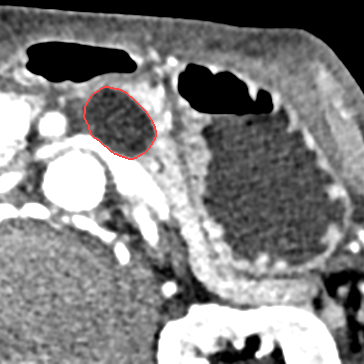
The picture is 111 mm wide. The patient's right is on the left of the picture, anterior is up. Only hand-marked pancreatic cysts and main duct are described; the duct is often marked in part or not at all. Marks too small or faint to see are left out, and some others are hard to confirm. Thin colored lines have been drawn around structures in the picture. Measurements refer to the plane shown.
Portal venous CT of the pancreas, axial image, soft-tissue window.
The red outline marks a pancreatic cyst. A cyst is seen in the pancreas; it measures about 2.4 x 1.6 cm here. Its attenuation is about 15 HU; the surrounding tissue measures about 140 HU.